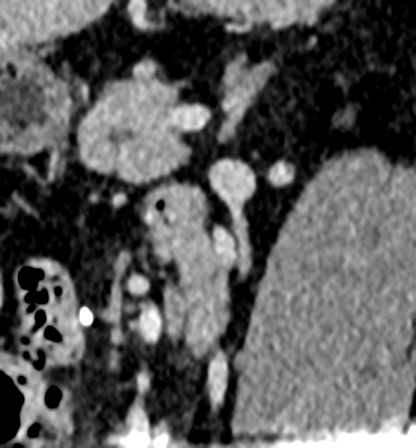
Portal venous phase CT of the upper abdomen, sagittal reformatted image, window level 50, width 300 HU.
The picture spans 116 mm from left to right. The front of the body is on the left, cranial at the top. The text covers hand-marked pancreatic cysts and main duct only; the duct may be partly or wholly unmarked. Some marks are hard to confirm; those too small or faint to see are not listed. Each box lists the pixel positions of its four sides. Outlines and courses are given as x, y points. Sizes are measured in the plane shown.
Description: No pancreatic cyst is seen on this plane. The main duct crosses this plane, about 3 mm in diameter. Position of the main duct: (115, 137).
Impression: Main pancreatic duct up to about 3 mm in this view.